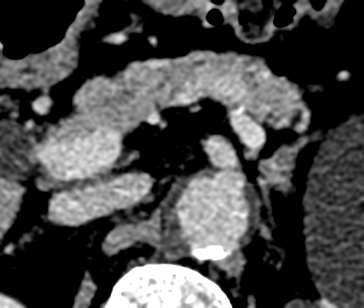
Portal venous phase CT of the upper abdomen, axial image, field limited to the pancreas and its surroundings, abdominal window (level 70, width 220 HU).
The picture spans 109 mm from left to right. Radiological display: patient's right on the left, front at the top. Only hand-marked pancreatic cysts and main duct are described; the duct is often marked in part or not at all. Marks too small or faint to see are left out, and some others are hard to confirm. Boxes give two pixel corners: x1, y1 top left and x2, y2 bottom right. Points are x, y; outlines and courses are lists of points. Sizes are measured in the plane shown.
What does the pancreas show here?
Pancreatic cystic lesion, about 3 mm in this plane. It lies about 12 mm from the main duct. The main duct is cut in two separate segments on this slice, about 3 mm wide. Cyst: (198, 63). Course of the first duct segment: 107,102 125,95. Second duct segment at (247, 76).